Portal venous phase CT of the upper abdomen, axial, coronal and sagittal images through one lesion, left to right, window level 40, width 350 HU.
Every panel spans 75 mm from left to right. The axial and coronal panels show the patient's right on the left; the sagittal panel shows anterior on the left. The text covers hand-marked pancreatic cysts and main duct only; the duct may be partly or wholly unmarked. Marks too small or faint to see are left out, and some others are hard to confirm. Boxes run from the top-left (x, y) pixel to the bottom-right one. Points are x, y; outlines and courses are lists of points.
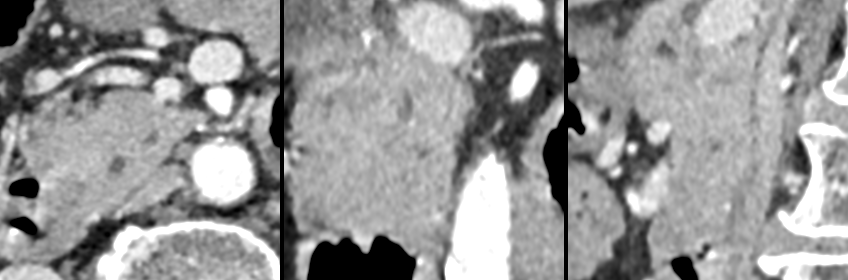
{"lesion": "Pancreatic cystic lesion, seen in three planes. Dimensions on these planes: 4 (transverse) x 4 (AP) x 5 (craniocaudal) mm.", "main duct": "The main duct can be seen on the axial, coronal and sagittal panels, about 4 mm in diameter. The lesion lies about 7 mm from the main pancreatic duct.", "position": "Cyst on the axial panel at (151, 138). Cyst on the coronal panel at (415, 143) to (427, 160). Position of the cyst on the sagittal panel: (709, 137) to (721, 155).", "impression": "5 mm cystic lesion in the pancreas."}